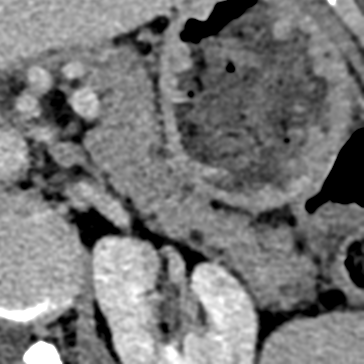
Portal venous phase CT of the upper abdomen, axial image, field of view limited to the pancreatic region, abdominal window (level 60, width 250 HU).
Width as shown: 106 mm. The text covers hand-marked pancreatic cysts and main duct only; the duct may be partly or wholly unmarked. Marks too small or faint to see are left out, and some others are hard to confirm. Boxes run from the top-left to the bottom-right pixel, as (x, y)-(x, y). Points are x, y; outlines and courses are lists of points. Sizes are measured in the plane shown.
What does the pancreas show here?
Pancreatic cyst, about 8 x 4 mm in this plane. Position of the cyst: (279, 283)-(305, 295).